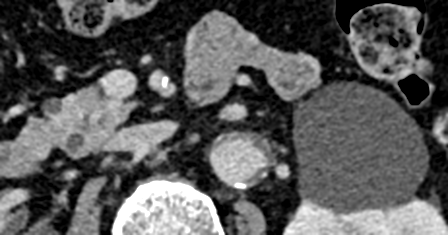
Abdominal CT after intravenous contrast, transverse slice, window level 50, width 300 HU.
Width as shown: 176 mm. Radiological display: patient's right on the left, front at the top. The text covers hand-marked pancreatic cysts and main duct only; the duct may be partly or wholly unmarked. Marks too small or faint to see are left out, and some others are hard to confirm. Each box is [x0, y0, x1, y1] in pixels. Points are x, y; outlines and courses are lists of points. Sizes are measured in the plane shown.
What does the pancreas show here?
This slice shows a cyst in the pancreas, about 3 mm. The distance from it to the main pancreatic duct is about 4 mm. The main duct crosses this plane, about 2 mm wide. Cyst at (86, 116). Position of the main duct: (100, 121).